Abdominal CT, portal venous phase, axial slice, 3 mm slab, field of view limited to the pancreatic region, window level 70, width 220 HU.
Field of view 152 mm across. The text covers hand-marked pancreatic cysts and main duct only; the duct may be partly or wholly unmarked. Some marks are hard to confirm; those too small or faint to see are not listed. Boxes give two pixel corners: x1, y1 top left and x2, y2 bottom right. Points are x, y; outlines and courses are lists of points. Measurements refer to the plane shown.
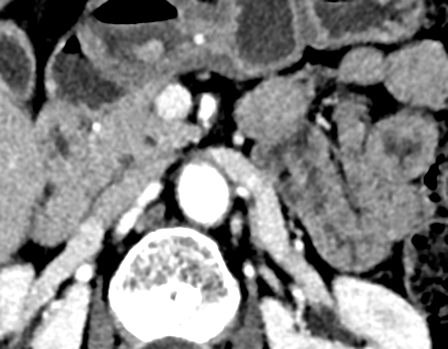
On this image: No pancreatic cyst is seen on this slice. The main pancreatic duct is cut across, about 4 mm in caliber. Position of the main duct: (149, 140).
Impression: Main pancreatic duct up to about 4 mm in this view.